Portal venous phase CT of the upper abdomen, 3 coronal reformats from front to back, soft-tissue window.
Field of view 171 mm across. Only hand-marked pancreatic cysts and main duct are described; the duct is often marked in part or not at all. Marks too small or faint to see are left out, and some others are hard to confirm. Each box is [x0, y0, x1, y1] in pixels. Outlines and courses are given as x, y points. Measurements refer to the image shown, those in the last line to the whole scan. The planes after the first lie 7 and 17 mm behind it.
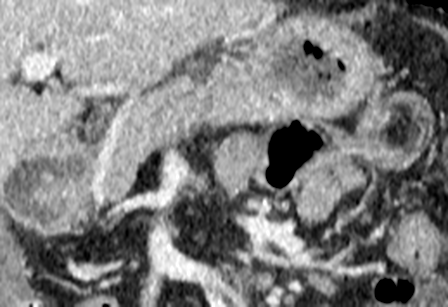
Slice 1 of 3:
Pancreatic cyst, about 19 by 10 mm in this plane. Outline of the cyst: 215,43 221,45 222,54 220,61 208,75 205,84 202,86 195,86 186,73 190,68 200,66 203,62 200,58 194,56 194,53 202,47 206,47.
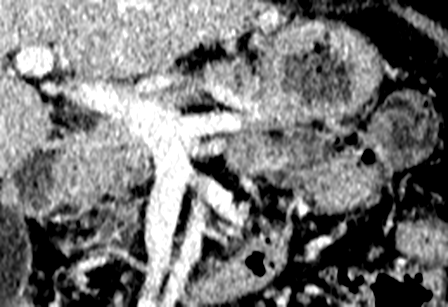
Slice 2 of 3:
The main duct crosses this plane, about 3 mm in diameter. Main duct at (122, 147).
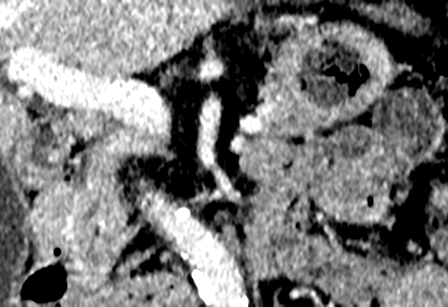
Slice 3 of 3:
No pancreatic cyst is seen on this plane. The main duct crosses this plane, about 3 mm in caliber. Main duct: (293, 118).
Conclusion: Pancreatic cyst, up to 20 mm.